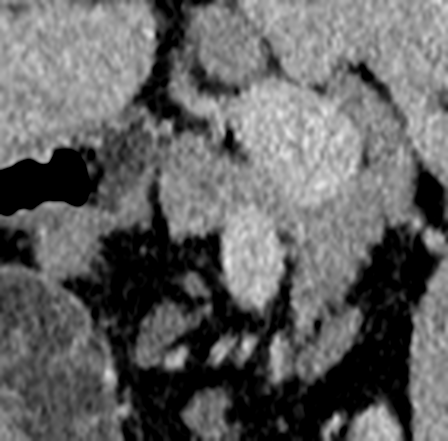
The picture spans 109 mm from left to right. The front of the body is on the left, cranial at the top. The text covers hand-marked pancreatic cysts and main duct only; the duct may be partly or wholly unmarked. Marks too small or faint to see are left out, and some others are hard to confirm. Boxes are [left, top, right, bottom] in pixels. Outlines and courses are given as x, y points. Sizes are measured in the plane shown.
Portal venous phase CT of the upper abdomen, sagittal reformatted image, 2 mm slab, soft-tissue window.
Findings: This plane does not pass through a cyst. The main duct crosses this plane, about 2 mm wide. Main duct: (203, 185).
Summary: Main pancreatic duct up to about 2 mm in this view.